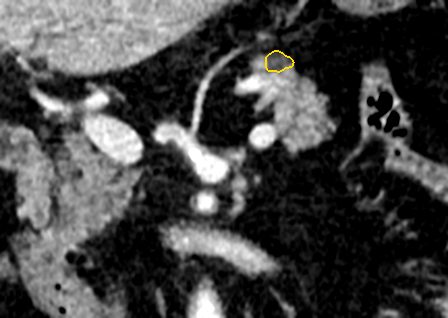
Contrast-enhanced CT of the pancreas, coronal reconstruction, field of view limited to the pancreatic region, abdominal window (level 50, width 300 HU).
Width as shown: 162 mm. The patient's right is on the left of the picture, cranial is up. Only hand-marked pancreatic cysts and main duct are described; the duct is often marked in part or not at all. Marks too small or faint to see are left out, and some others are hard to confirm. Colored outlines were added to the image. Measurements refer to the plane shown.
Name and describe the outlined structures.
The yellow outline marks a pancreatic cyst. Pancreatic cystic lesion, about 10 by 7 mm in this plane. It measures about 10 HU.